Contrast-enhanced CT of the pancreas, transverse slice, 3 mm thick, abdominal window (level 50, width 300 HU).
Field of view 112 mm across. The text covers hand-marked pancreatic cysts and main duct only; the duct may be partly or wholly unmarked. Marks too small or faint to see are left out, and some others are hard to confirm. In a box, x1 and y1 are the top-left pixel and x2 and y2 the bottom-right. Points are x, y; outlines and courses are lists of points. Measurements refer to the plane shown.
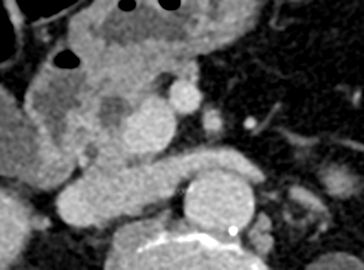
On this image: There is a pancreatic cystic lesion, measuring about 10 mm on this slice. It measures about 5 HU. Cyst: x1=97 y1=96 x2=126 y2=125.
Impression: Pancreatic cystic lesion.